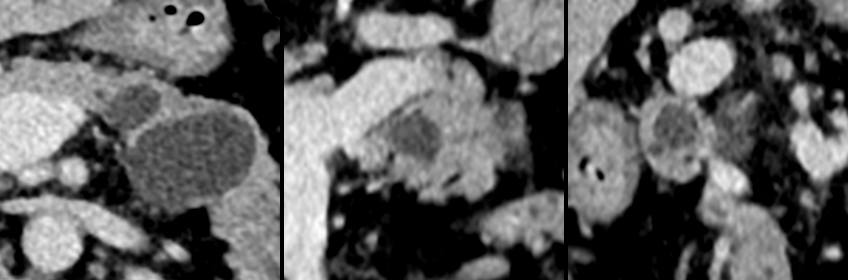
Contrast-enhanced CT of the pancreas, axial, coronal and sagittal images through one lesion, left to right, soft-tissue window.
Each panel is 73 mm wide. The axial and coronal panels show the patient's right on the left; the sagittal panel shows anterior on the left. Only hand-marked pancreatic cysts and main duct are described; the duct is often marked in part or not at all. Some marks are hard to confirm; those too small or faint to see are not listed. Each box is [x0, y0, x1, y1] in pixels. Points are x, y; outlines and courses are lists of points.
{"lesion": "The three planes cross in a pancreatic cystic lesion. On these planes it measures about 15 mm transverse, 12 mm anteroposterior and 14 mm craniocaudal. One further cystic lesion is also in view.", "measurements": "The attenuation of the central lesion is about 10 HU; the surrounding tissue measures about 65 HU.", "main duct": "The main duct can be seen on the axial panel, about 3 mm wide.", "position": "Outline of the cyst on the axial panel: 138,84 152,87 159,94 159,104 155,111 137,127 118,128 108,118 105,111 106,107 116,95 126,88. The edge of the cyst on the coronal panel runs through 418,109 435,122 438,127 439,148 429,162 424,162 411,154 405,154 396,150 386,137 396,120. The edge of the cyst on the sagittal panel runs through 677,104 686,107 696,118 697,126 693,139 688,145 682,145 675,149 666,149 662,153 656,154 651,150 656,139 655,120 665,106.", "impression": "Pancreatic cystic lesion, up to 15 mm."}